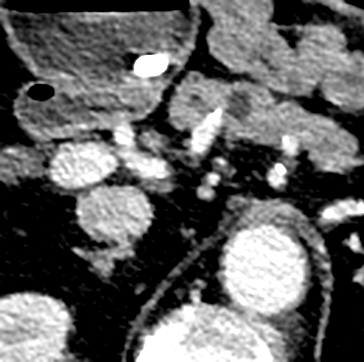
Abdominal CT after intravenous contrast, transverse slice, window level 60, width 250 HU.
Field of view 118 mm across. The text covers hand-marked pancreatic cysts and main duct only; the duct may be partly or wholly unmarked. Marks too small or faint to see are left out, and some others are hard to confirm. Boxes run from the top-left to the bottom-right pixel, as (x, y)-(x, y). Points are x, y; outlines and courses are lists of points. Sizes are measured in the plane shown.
Findings: There is a pancreatic cystic lesion, measuring about 11 by 9 mm on this slice. Its attenuation is about 15 HU; the surrounding tissue measures about 85 HU. The main duct crosses this plane, about 3 mm wide. Position of the cyst: (226, 91)-(251, 122). Position of the main duct: (195, 98).
Summary: Cystic lesion in the pancreas. Main pancreatic duct up to about 3 mm in this view.